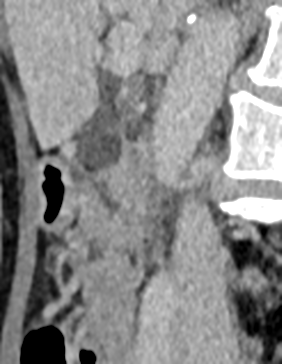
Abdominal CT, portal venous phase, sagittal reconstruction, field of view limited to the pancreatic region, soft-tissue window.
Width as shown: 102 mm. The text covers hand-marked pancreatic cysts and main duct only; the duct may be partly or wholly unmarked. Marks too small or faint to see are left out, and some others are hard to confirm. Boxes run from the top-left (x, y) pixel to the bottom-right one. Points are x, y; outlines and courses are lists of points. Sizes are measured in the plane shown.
- Cysts: Four cystic areas are seen in the pancreas on this plane. From left to right on the picture: The first is about 5 mm. The second is about 39 x 17 mm. The third measures about 4 mm. The fourth measures about 10 by 8 mm. The second, third and fourth are parts of one lesion that join on other planes.
- Position: First area: (72, 169) to (81, 181). Outline of the second area: 109,83 114,83 116,86 114,94 114,106 120,111 118,118 117,135 120,141 120,151 119,158 115,164 106,166 94,172 94,177 103,183 100,187 95,189 89,178 89,175 81,168 75,157 77,146 74,133 79,130 100,108. Third area: (104, 198). The edge of the fourth area runs through 133,118 143,119 147,122 147,125 145,130 136,139 130,140 124,134 123,129 126,123.
- Impression: Two cystic lesions of the pancreas on this image.